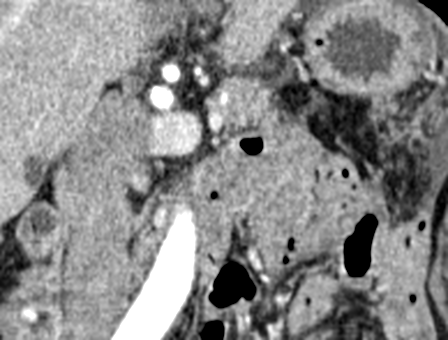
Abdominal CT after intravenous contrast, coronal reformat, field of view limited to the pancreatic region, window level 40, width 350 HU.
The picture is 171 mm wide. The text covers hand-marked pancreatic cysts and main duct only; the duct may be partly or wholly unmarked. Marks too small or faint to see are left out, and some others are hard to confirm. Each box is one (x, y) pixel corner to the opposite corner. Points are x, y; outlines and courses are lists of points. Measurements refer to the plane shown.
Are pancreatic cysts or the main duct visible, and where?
No pancreatic cyst is seen on this plane. The main pancreatic duct is cut across, about 2 mm in caliber. Main duct: (256, 92).